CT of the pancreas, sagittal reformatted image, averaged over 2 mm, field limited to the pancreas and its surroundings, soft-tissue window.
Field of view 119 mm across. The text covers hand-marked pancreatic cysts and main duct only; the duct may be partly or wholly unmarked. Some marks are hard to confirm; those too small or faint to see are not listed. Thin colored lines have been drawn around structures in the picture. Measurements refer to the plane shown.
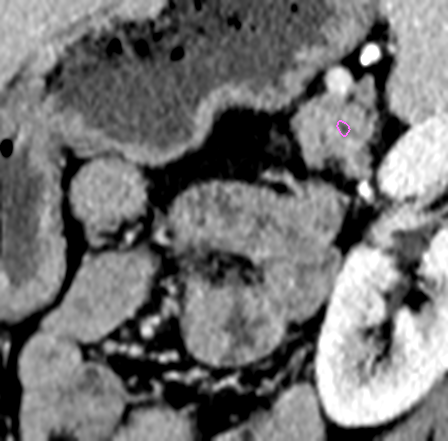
The structure outlined in pink is the main pancreatic duct. This plane does not pass through a cyst. The main duct crosses this plane, about 3 mm wide.